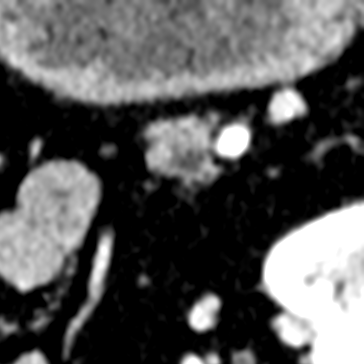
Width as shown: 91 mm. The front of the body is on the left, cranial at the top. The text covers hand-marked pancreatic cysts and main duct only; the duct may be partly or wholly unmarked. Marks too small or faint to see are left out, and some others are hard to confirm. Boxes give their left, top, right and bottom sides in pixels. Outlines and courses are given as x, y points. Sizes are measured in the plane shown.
Abdominal CT, portal venous phase, sagittal reconstruction, 2 mm slab, window level 50, width 300 HU.
Description: A cyst is seen in the pancreas; it measures about 8 mm here. Its attenuation is about 10 HU. Cyst: left=171, top=146, right=201, bottom=174.
Conclusion: Pancreatic cyst.